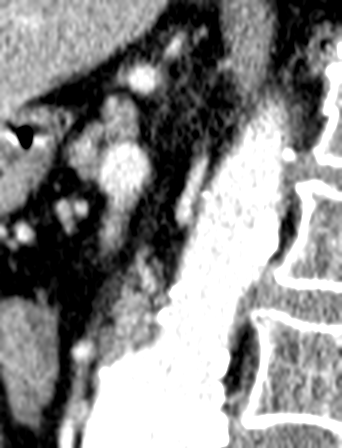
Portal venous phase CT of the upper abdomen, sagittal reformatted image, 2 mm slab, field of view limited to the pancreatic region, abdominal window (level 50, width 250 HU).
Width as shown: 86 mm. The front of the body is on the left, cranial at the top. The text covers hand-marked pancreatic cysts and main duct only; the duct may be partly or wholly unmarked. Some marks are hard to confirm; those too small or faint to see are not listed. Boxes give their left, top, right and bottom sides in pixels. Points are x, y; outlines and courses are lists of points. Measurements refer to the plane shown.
{"cysts": "No pancreatic cyst is seen on this plane.", "main duct": "The main duct crosses this plane, about 3 mm in caliber.", "position": "Main duct at (101, 141).", "impression": "Main pancreatic duct up to about 3 mm in this view."}